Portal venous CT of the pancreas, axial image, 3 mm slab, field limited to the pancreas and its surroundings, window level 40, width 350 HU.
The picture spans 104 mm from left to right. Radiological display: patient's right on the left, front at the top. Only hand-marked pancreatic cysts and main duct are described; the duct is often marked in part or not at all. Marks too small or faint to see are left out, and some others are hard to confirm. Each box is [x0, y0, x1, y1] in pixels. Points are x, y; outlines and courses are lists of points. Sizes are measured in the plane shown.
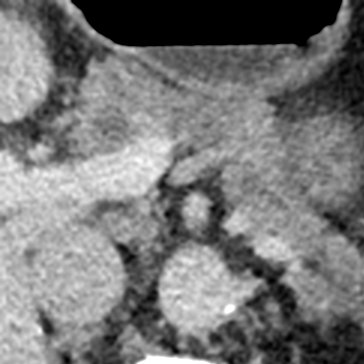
There is a pancreatic cyst, measuring about 13 by 10 mm on this slice. Cyst at [92, 105, 134, 141].